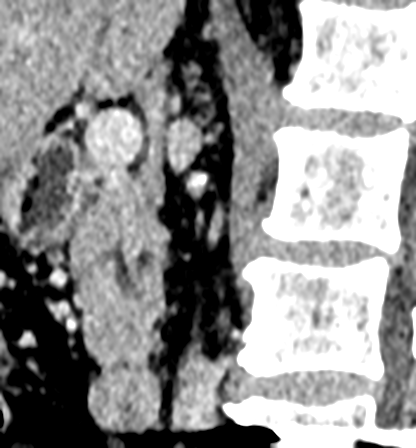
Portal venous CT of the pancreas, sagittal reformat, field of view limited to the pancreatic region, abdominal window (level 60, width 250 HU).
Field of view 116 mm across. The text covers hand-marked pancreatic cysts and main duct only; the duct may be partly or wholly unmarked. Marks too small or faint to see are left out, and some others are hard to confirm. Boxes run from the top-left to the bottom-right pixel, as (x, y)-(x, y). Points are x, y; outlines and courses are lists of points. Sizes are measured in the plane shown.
A cystic lesion is seen in the pancreas; it measures about 7 x 4 mm here. Cyst: (137, 249)-(152, 272).